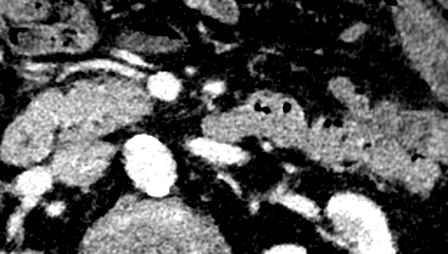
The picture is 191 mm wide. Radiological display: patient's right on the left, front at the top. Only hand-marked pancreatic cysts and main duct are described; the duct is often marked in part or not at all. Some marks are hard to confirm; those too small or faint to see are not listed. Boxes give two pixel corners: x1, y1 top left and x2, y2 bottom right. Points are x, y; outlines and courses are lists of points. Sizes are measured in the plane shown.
Contrast-enhanced CT of the pancreas, transverse slice, 3 mm slab, field limited to the pancreas and its surroundings, window level 50, width 250 HU.
This slice does not pass through a cyst. The main duct crosses this plane, about 3 mm in diameter. Main duct: (96, 123).